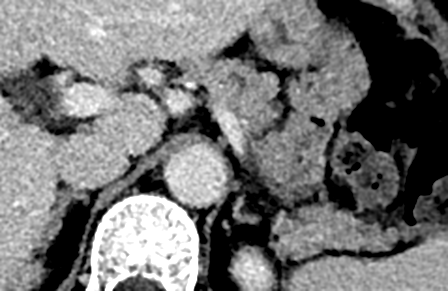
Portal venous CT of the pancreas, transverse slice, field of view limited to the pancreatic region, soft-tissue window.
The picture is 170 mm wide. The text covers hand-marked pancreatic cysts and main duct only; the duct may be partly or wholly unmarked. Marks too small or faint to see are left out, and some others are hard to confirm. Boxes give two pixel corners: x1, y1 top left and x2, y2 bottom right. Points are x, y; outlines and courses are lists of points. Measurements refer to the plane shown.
This slice does not pass through a cyst. The main pancreatic duct is cut across, about 4 mm in caliber. Main duct: (240, 81).